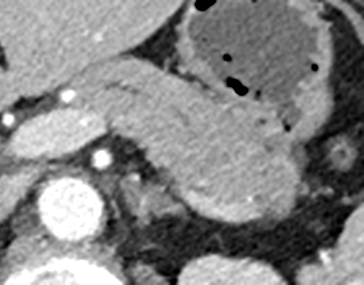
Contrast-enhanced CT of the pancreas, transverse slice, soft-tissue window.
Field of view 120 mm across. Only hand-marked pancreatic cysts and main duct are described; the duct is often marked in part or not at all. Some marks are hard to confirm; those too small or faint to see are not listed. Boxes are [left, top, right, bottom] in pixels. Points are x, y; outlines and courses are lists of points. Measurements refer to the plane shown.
The main pancreatic duct meets this plane in three places, about 3 mm in caliber. Course of the first duct segment: 110,85 136,91. Course of the second duct segment: 173,110 185,121. Third duct segment at (192, 133).